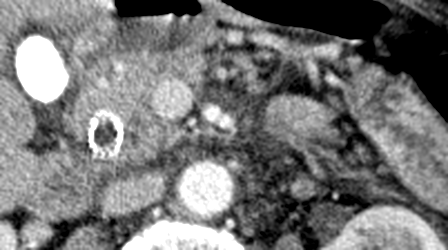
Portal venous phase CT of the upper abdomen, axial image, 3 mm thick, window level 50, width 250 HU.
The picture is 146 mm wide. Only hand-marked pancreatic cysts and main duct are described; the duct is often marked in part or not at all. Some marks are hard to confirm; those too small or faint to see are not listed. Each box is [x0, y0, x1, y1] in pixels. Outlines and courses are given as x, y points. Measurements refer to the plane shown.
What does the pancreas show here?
The main duct crosses this plane, about 3 mm in diameter. Main duct: (134, 137).